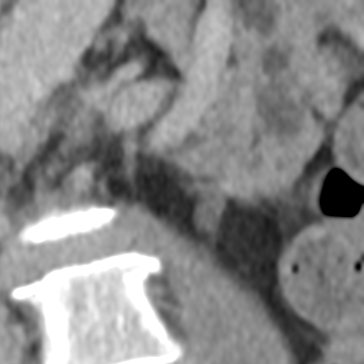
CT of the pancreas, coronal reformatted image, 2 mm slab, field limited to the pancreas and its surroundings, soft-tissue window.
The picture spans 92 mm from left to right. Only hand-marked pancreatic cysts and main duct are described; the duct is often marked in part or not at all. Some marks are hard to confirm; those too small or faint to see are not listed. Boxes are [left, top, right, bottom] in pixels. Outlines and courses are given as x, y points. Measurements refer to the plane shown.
FINDINGS: Four cystic areas are seen in the pancreas on this plane. They are listed from left to right, the upper first where one lies above another. The first measures about 8 x 2 mm. The second measures about 11 by 8 mm. The second is cut off by the edge of the picture. The third measures about 11 x 6 mm. The fourth is about 1.3 x 1.0 cm. The third and fourth are parts of one lesion that join on other planes. The distance from the first to the main pancreatic duct is about 12 mm. The second measures about 5 HU, against about 60 HU in the tissue around it. The attenuation of the fourth is about 5 HU; the surrounding tissue measures about 60 HU. The main pancreatic duct is cut across, about 3 mm in diameter. Position of the first area: [175, 138, 205, 147]. Outline of the second area: 237,0 267,0 273,9 270,28 262,30 250,26 238,10. The edge of the third area runs through 270,48 283,53 287,59 286,65 276,77 276,80 283,84 283,90 277,90 271,85 275,80 265,69 262,61 265,52. Outline of the fourth area: 264,99 284,101 291,104 291,116 299,126 295,136 276,136 270,134 264,128 264,119 254,106. Main duct: (257, 157).
Conclusion: Three pancreatic cysts in this view. Main duct up to about 3 mm wide where seen.